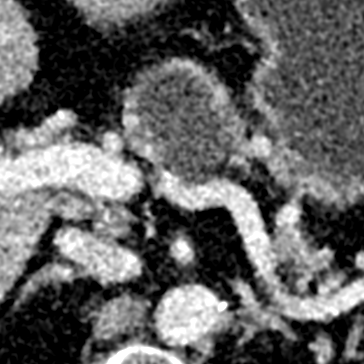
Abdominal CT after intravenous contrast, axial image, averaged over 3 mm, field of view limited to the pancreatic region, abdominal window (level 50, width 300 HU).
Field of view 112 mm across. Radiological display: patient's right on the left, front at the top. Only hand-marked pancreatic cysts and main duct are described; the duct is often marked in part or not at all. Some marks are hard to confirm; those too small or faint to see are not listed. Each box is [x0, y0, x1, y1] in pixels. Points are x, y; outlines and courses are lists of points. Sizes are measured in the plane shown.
Pancreatic cystic lesion, about 3.5 x 2.3 cm in this plane. It measures about 10 HU, against about 70 HU in the tissue around it. Outline of the cyst: 159,72 186,72 193,76 198,85 211,93 212,104 224,120 225,130 231,137 231,142 214,170 207,175 186,176 168,166 160,157 152,134 146,129 134,111 134,98 136,94 143,88 147,79.